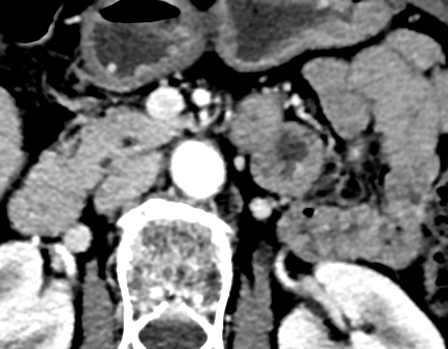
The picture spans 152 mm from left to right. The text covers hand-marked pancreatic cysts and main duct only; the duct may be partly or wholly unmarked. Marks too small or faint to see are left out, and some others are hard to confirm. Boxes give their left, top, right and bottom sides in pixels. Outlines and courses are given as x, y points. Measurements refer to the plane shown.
Abdominal CT, portal venous phase, axial image, 3 mm slab, abdominal window (level 70, width 220 HU).
This slice does not pass through a cyst. The main duct crosses this plane, about 3 mm in caliber. Position of the main duct: (127, 142).